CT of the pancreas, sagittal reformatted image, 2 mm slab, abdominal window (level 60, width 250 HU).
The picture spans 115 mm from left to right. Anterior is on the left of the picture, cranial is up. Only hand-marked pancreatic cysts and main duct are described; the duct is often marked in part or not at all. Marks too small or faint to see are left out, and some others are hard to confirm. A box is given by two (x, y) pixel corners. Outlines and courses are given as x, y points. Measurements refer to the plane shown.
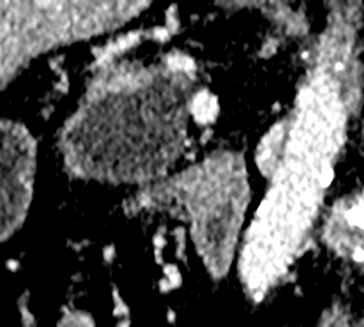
{"cysts": "A cystic lesion is seen in the pancreas; it measures about 42 by 29 mm here.", "measurements": "It measures about 5 HU.", "position": "Position of the cyst: (68, 81)-(189, 180).", "impression": "Cystic lesion in the pancreas."}